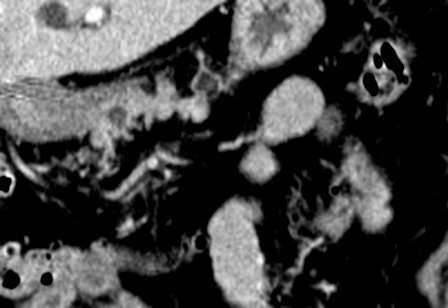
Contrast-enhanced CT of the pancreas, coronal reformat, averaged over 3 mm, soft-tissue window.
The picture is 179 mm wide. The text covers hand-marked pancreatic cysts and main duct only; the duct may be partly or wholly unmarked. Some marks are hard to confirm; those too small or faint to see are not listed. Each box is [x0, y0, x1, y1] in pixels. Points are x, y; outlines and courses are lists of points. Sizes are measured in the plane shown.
On this image: A cyst is seen in the pancreas; it measures about 7 mm here. Its attenuation is about 20 HU; the surrounding tissue measures about 75 HU. Cyst: [109, 106, 125, 122].
Impression: Cyst in the pancreas.